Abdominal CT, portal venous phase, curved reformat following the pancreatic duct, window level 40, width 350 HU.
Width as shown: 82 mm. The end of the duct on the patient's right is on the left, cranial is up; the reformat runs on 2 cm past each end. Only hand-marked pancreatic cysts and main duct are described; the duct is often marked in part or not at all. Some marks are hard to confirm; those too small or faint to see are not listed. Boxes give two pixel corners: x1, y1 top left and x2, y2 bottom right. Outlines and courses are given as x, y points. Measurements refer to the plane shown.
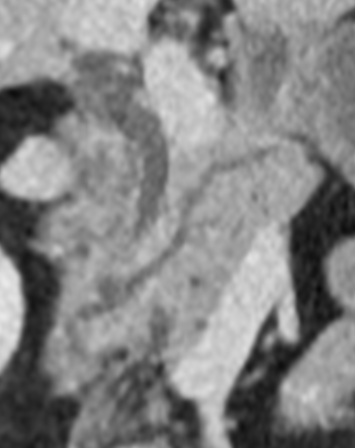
There is a pancreatic cystic lesion, measuring about 3 mm on this reformat. It lies about 7 mm from the main duct. The main pancreatic duct can be followed for about 45 mm in one stretch, and one shorter segment is also cut; it is about 3 mm in caliber. Position of the cyst: (195, 280). Course of the first duct segment: 84,315 113,294 144,273 164,257 184,227 195,193. Course of the second duct segment: 207,176 241,164 272,149.